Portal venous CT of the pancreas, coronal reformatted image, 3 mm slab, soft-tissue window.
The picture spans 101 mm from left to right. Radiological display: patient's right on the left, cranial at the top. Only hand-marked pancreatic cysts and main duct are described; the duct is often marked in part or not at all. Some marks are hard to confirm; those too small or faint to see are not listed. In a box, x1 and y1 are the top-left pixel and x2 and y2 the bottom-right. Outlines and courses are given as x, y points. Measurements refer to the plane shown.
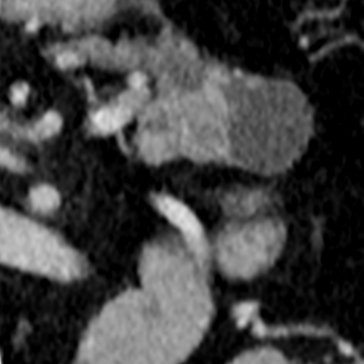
Description: Two pancreatic cystic lesions are seen on this plane. They are listed from left to right on the picture. The first measures about 14 by 8 mm. The second measures about 28 x 24 mm. The second measures about 0 HU. Position of the first cyst: x1=155 y1=55 x2=204 y2=90. Second cyst: x1=225 y1=86 x2=312 y2=178.
Summary: Two pancreatic cysts in this view.